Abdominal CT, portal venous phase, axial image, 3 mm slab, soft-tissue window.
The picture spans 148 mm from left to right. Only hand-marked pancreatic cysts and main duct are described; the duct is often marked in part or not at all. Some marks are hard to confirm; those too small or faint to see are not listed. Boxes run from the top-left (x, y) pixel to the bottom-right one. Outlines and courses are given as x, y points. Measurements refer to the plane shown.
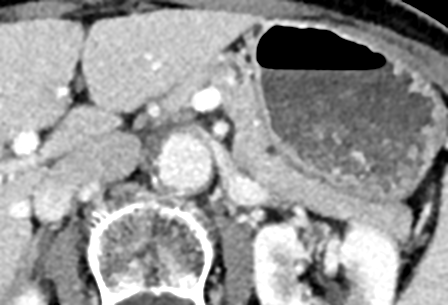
- Main duct: The main duct crosses this plane, about 4 mm in caliber.
- Position: Position of the main duct: (232, 65).
- Impression: Main pancreatic duct up to about 4 mm in this view.